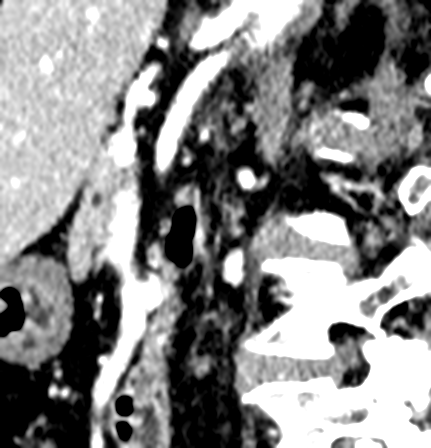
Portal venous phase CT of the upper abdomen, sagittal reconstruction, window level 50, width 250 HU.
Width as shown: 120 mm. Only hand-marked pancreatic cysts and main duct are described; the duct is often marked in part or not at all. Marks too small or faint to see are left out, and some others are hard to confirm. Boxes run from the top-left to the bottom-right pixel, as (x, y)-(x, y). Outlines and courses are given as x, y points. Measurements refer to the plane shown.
Findings: This plane does not pass through a cyst. The main pancreatic duct is cut across, about 2 mm wide. Position of the main duct: (96, 199).
Conclusion: Main duct up to about 2 mm wide where seen.